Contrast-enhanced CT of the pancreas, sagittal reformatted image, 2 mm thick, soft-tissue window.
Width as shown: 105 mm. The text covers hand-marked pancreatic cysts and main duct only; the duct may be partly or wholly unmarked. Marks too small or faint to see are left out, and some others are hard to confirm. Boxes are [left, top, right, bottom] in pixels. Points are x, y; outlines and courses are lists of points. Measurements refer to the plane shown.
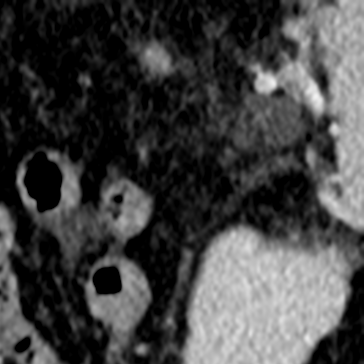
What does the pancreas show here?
Pancreatic cyst, about 1.3 x 1.1 cm in this plane. Its attenuation is about 0 HU. The edge of the cyst runs through 282,105 290,106 299,114 302,119 302,126 297,133 296,140 288,145 276,148 263,133 262,125 269,114 275,108.